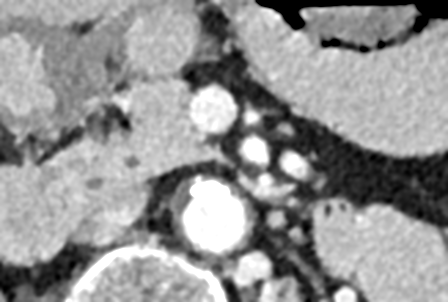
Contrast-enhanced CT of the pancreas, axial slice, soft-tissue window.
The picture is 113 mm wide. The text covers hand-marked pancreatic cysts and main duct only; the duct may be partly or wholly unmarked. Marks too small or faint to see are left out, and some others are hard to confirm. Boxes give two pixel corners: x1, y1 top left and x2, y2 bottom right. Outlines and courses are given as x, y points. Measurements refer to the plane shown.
The main pancreatic duct is cut across, about 3 mm wide. Main duct: (131, 162).